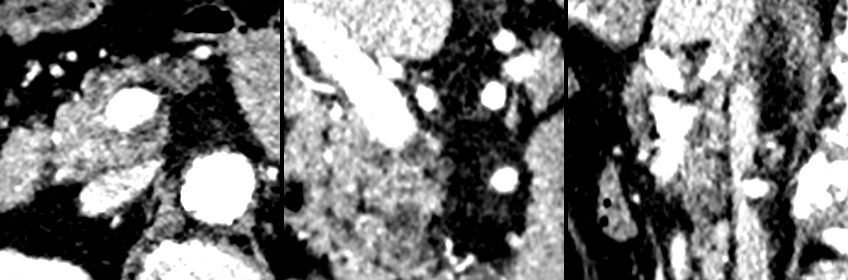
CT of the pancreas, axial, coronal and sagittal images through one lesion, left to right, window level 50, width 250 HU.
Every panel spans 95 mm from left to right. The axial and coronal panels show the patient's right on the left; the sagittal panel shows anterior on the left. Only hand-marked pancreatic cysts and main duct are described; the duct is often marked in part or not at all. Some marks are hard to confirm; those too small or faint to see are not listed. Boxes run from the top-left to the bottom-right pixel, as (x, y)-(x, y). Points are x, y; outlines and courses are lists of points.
All three panels show a cyst in the pancreas. Dimensions on these planes: 12 (transverse) x 10 (AP) x 12 (craniocaudal) mm. Part of it lies outside these three planes; its longest dimension is about 17 mm. Two further cysts are also in view. The central lesion measures about 25 HU. The edge of the cyst on the axial panel runs through (155, 119) (159, 120) (161, 125) (154, 137) (145, 141) (137, 148) (131, 147) (128, 140) (128, 134) (131, 130) (146, 121). Outline of the cyst on the coronal panel: (415, 136) (420, 136) (424, 139) (430, 153) (427, 158) (417, 164) (406, 162) (400, 156) (400, 152) (405, 145). Outline of the cyst on the sagittal panel: (703, 115) (710, 128) (709, 135) (700, 145) (692, 148) (687, 136) (694, 122).